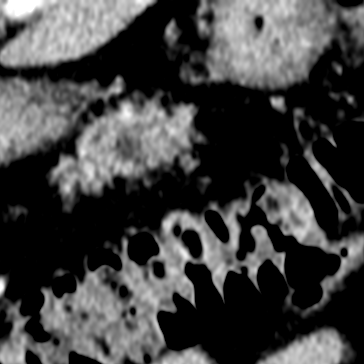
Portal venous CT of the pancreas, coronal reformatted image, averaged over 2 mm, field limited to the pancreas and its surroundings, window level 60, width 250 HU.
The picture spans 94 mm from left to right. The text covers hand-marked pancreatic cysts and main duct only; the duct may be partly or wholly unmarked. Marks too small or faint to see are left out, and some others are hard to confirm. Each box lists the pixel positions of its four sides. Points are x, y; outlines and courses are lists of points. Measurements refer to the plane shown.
Pancreatic cystic lesion, about 9 by 6 mm in this plane. It measures about 20 HU, against about 90 HU in the tissue around it. Outline of the cyst: (125, 132) (140, 143) (146, 155) (144, 161) (124, 158) (113, 149) (114, 144).